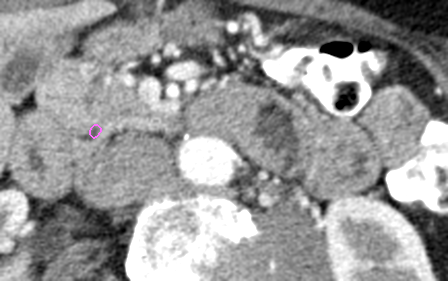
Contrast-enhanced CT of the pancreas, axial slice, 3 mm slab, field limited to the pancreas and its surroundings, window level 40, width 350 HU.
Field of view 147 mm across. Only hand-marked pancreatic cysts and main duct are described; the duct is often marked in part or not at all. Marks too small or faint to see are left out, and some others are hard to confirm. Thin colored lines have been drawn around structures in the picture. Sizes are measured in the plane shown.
FINDINGS: The structure outlined in pink is the main pancreatic duct. This slice does not pass through a cyst. The main pancreatic duct is cut across, about 3 mm in diameter.
Conclusion: Main duct up to about 3 mm wide where seen.